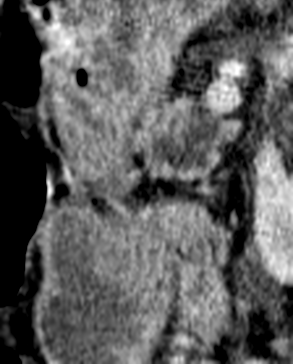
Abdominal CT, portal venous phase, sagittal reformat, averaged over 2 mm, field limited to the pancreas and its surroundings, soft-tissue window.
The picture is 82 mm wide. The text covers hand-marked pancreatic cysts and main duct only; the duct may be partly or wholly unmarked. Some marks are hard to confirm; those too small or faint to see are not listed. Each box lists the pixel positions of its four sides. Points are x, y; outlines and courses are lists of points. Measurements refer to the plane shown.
FINDINGS: There is a pancreatic cyst, measuring about 21 by 13 mm on this plane. It measures about 10 HU. The edge of the cyst runs through (197, 103) (208, 110) (210, 116) (217, 123) (217, 131) (207, 154) (205, 164) (200, 166) (194, 165) (187, 170) (175, 170) (168, 163) (152, 157) (149, 149) (155, 138) (171, 133) (181, 133) (193, 124) (197, 120) (193, 106).
Impression: Pancreatic cyst.